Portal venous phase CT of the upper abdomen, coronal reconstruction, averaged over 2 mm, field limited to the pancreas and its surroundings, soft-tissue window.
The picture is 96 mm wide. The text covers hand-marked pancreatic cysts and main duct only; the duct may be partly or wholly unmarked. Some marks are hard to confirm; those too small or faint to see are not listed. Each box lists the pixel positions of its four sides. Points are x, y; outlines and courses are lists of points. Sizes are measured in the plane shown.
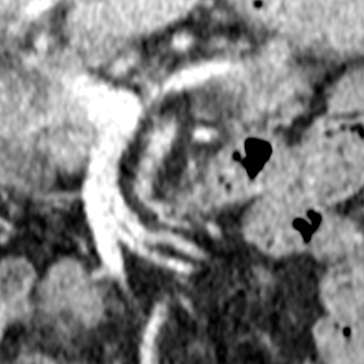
There are two pancreatic cystic lesions in view. From left to right on the picture: The first is about 19 x 7 mm. The picture's edge cuts through the first. The second measures about 15 by 10 mm. Outline of the first cyst: (0, 137) (15, 145) (22, 146) (27, 151) (28, 166) (38, 171) (47, 181) (42, 193) (30, 196) (24, 193) (23, 167) (18, 164) (5, 162) (2, 159) (0, 156). The edge of the second cyst runs through (206, 88) (220, 91) (241, 101) (238, 115) (226, 132) (227, 138) (224, 140) (216, 139) (215, 136) (221, 128) (196, 106) (200, 91).